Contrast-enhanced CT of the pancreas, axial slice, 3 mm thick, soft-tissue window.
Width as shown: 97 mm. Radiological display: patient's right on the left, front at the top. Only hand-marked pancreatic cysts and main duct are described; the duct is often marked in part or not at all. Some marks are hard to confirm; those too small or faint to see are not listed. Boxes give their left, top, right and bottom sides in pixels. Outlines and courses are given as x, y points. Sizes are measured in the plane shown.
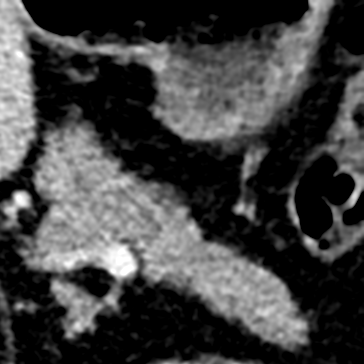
Description: There is a pancreatic cystic lesion, measuring about 4 mm on this slice. Cyst: (165, 193).
Conclusion: Pancreatic cystic lesion.